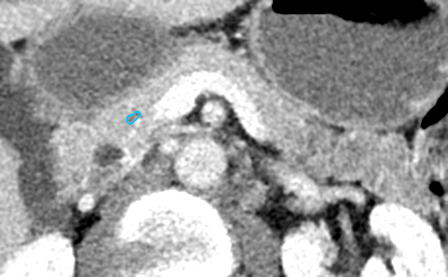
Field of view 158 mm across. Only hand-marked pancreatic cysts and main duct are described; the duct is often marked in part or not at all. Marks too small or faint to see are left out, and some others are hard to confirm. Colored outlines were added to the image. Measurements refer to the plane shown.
Abdominal CT after intravenous contrast, axial image, 3 mm slab, window level 50, width 300 HU.
On this image: The blue outline marks the main pancreatic duct. The main pancreatic duct is cut across, about 2 mm wide.
Impression: Main duct up to about 2 mm wide where seen.